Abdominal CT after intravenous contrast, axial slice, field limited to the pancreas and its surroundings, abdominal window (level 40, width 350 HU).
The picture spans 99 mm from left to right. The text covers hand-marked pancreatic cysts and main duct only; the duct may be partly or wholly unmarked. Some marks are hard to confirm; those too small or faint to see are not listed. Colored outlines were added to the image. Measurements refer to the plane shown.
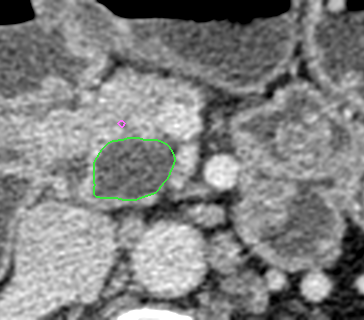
The structure outlined in green is a cystic lesion of the pancreas. There is a pancreatic cyst, measuring about 2.4 x 1.7 cm on this slice. It measures about 10 HU, against about 80 HU in the tissue around it.